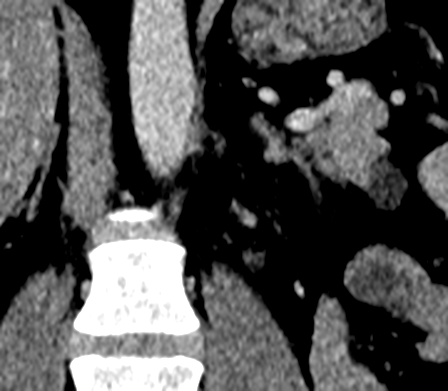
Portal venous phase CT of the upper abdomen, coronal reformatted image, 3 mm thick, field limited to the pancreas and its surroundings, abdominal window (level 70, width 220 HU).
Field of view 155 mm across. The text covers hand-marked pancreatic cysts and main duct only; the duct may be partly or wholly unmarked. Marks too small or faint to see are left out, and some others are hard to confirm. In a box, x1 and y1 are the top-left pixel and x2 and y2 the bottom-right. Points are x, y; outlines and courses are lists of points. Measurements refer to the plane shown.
This plane shows a cystic lesion in the pancreas, about 1.6 x 1.4 cm. It measures about 0 HU. Cyst: x1=369 y1=168 x2=406 y2=210.